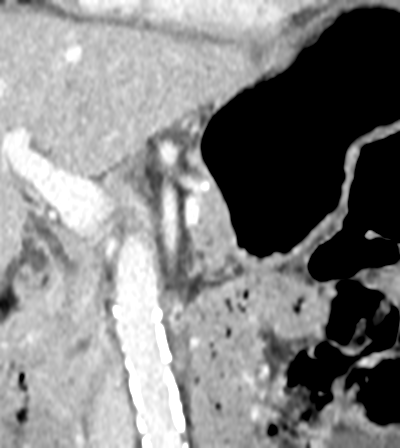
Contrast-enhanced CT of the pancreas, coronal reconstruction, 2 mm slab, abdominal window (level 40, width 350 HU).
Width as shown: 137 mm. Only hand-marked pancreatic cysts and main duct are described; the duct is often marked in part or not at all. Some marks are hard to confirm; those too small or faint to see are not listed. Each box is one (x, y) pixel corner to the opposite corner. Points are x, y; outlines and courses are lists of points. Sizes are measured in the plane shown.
No pancreatic cyst is seen on this plane. The main duct is cut in two separate segments on this plane, about 3 mm in diameter. Position of the first duct segment: (82, 344). Second duct segment: (210, 242).